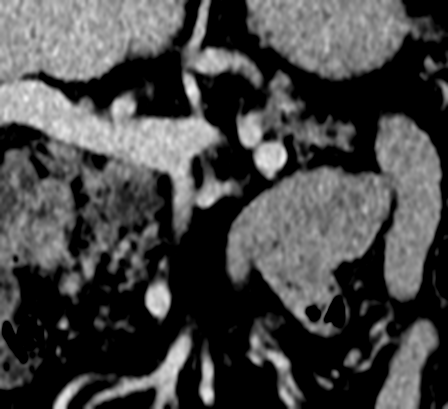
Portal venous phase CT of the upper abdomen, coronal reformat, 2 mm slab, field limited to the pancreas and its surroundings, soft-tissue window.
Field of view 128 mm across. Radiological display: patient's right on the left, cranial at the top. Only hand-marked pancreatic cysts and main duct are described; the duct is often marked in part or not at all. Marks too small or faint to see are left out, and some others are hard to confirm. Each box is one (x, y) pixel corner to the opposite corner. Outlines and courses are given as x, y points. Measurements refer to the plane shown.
Description: This plane shows a cyst in the pancreas, about 16 x 11 mm. Its attenuation is about 0 HU. Outline of the cyst: 136,181 154,182 157,191 164,198 165,204 147,218 131,217 124,220 111,215 110,209 116,187.
IMPRESSION: Pancreatic cyst.